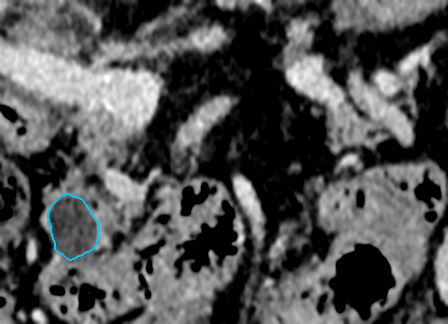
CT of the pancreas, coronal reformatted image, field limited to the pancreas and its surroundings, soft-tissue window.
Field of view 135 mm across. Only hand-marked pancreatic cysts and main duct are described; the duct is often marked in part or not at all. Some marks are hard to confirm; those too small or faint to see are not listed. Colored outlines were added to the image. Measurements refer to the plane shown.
The structure outlined in blue is a cystic lesion of the pancreas. A cystic lesion is seen in the pancreas; it measures about 19 x 14 mm here. It measures about 10 HU.